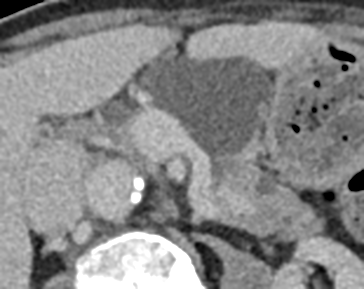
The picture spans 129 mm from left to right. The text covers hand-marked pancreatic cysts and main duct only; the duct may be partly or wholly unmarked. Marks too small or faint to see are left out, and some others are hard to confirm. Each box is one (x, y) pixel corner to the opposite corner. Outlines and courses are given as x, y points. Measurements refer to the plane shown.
Portal venous CT of the pancreas, axial slice, field limited to the pancreas and its surroundings, window level 40, width 350 HU.
This slice shows three cystic areas. They are listed from left to right on the picture. The first measures about 12 x 9 mm. The second is about 43 x 35 mm. The third is about 6 mm. The first and second belong to a single lesion that the plane cuts more than once. The attenuation of the first is about 25 HU; the surrounding tissue measures about 65 HU. The second measures about 10 HU, against about 75 HU in the tissue around it. The main duct crosses this plane, about 3 mm in caliber. The edge of the first area runs through 115,98 124,99 132,107 132,111 126,120 119,124 108,122 101,113 103,104. Outline of the second area: 232,56 239,56 248,59 261,66 269,80 269,85 261,99 257,121 246,144 239,151 233,154 211,156 193,140 175,117 159,107 154,102 150,87 159,71 166,65 178,59 203,61 211,58 228,58. Third area at (257, 177) to (273, 193). Main duct: (287, 220).